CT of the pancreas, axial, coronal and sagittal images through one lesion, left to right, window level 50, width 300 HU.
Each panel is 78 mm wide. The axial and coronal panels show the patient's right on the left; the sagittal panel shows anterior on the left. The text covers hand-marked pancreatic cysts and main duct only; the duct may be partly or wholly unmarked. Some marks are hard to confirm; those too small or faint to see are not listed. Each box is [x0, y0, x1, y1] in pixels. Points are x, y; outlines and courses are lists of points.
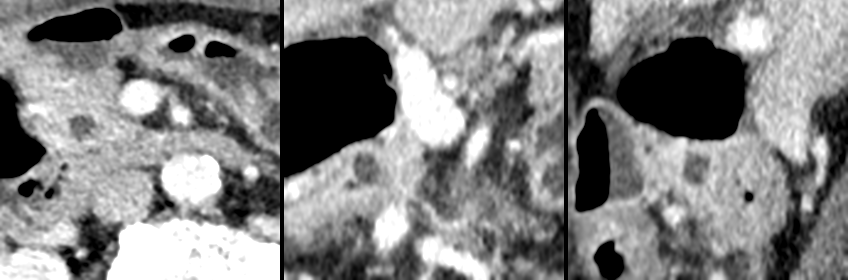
- Lesion: Pancreatic cystic lesion, seen in three planes. On these planes it measures about 10 mm transverse, 8 mm anteroposterior and 11 mm craniocaudal.
- Measurements: Its attenuation is about 25 HU.
- Position: Position of the cyst on the axial panel: [68, 114, 95, 141]. Cyst on the coronal panel: [346, 152, 381, 190]. Cyst on the sagittal panel: [681, 151, 710, 187].
- Impression: Pancreatic cystic lesion, up to 11 mm.